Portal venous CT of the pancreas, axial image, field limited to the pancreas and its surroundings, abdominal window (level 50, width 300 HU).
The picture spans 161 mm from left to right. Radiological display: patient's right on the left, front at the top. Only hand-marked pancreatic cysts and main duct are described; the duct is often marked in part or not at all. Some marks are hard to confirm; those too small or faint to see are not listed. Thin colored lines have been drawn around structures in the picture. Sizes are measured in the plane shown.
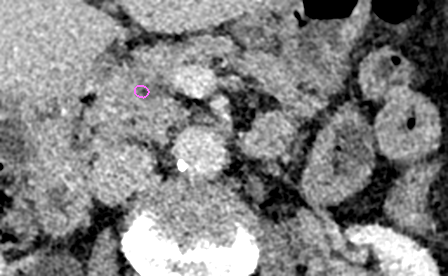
{"outlines": "The pink outline marks a pancreatic cyst.", "cysts": "There is a pancreatic cystic lesion, measuring about 5 mm on this slice.", "impression": "Cystic lesion in the pancreas."}